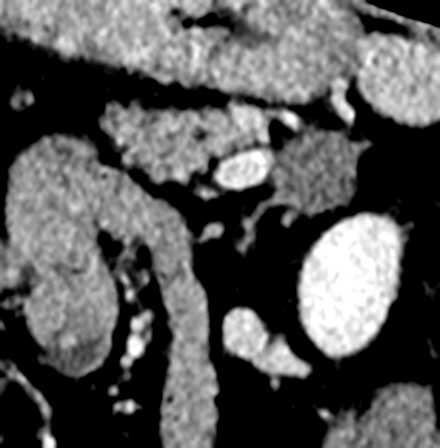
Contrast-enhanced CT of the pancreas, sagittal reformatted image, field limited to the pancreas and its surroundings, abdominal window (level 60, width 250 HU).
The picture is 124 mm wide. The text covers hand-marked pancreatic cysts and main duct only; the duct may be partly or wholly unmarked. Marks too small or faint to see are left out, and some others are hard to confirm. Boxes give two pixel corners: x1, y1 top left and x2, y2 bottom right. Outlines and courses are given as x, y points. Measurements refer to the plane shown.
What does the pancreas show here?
There is a pancreatic cystic lesion, measuring about 5 mm on this plane. The main duct crosses this plane, about 2 mm in caliber. Cyst: (199, 134). Main duct: (171, 136).